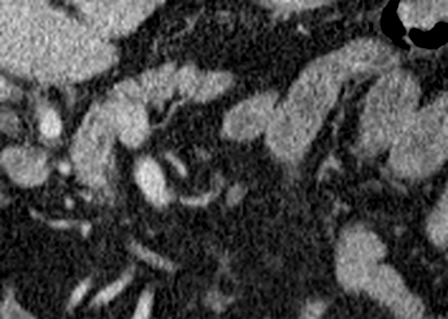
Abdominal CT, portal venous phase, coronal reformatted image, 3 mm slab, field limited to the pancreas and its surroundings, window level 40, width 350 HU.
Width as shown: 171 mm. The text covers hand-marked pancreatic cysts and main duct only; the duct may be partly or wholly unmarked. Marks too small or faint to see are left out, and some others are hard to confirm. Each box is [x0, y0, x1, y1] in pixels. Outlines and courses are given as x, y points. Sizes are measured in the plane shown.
On this image: This plane does not pass through a cyst. The main pancreatic duct is cut across, about 3 mm in diameter. Position of the main duct: (101, 138).
Conclusion: Main duct up to about 3 mm wide where seen.